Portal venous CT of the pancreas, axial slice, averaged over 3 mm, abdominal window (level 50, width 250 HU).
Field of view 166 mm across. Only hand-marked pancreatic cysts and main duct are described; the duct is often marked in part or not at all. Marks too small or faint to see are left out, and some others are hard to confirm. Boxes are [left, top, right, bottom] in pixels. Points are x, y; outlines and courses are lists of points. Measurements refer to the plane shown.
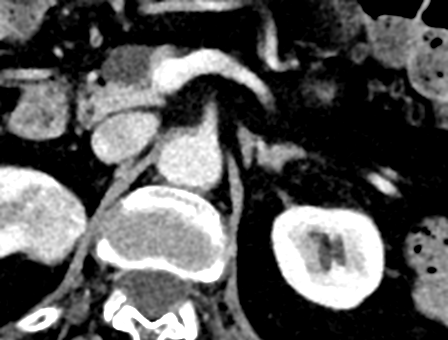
Pancreatic cyst, about 2.1 x 1.6 cm in this plane. Its attenuation is about 10 HU. The edge of the cyst runs through 124,45 142,46 148,48 149,50 148,73 146,78 138,84 126,85 108,81 105,80 99,73 99,70 107,56 108,49 113,49.